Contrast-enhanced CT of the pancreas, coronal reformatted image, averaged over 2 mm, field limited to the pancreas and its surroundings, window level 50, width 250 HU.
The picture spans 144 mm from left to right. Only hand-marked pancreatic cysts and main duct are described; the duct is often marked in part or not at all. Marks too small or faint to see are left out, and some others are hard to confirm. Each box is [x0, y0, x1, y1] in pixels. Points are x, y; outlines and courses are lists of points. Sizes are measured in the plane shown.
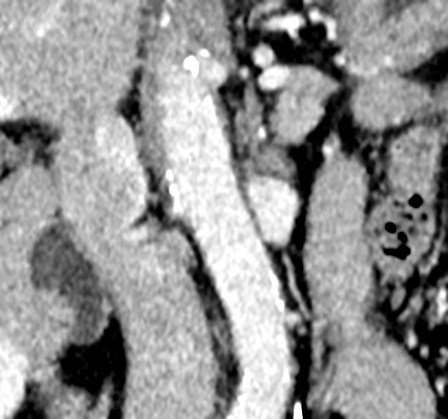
Description: No pancreatic cyst is seen on this plane. The main pancreatic duct is cut across, about 3 mm wide. Main duct: (302, 93).
IMPRESSION: Main duct up to about 3 mm wide where seen.